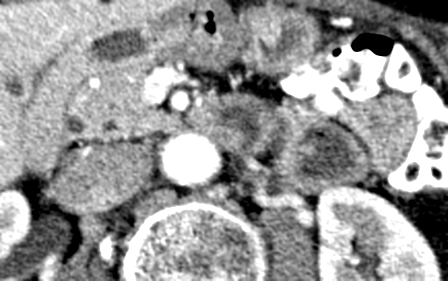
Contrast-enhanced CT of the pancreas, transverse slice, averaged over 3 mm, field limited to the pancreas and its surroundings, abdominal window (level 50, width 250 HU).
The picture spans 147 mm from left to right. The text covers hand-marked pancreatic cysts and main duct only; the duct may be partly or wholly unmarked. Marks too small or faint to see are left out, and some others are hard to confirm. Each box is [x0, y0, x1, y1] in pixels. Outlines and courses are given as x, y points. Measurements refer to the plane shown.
{"cysts": "This slice does not pass through a cyst.", "main duct": "The main duct crosses this plane, about 3 mm in caliber.", "position": "Main duct at (109, 126).", "impression": "Main pancreatic duct up to about 3 mm in this view."}